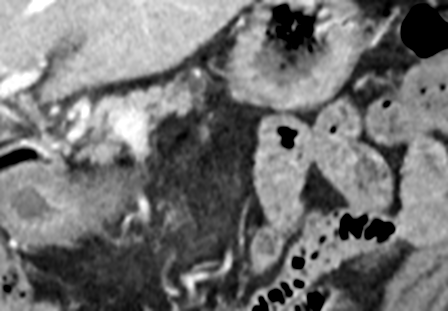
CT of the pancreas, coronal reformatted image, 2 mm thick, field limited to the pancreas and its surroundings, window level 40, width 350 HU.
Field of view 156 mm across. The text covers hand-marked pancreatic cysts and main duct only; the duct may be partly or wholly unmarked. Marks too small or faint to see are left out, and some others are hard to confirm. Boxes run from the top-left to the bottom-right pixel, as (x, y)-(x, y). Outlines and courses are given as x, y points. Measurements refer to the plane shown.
- Cysts: This plane shows a cystic lesion in the pancreas, about 7 by 5 mm.
- Position: Position of the cyst: (186, 76)-(201, 94).
- Impression: Cystic lesion in the pancreas.